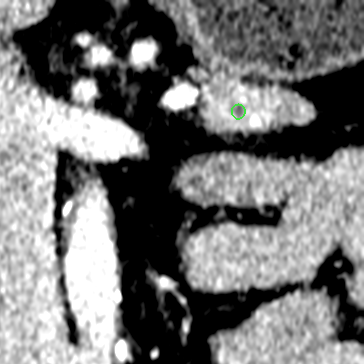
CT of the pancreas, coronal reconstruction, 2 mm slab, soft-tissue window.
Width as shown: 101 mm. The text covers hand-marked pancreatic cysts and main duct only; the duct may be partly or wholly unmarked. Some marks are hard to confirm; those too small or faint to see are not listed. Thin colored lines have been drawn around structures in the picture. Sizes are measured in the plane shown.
Findings: The green outline marks a pancreatic cyst. Pancreatic cyst, about 4 mm in this plane.
IMPRESSION: Pancreatic cyst.